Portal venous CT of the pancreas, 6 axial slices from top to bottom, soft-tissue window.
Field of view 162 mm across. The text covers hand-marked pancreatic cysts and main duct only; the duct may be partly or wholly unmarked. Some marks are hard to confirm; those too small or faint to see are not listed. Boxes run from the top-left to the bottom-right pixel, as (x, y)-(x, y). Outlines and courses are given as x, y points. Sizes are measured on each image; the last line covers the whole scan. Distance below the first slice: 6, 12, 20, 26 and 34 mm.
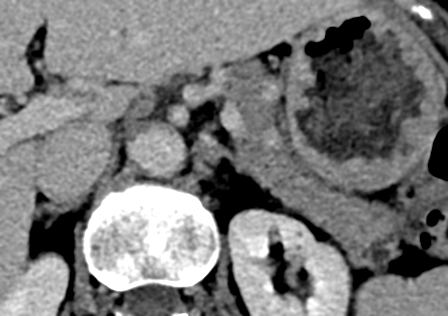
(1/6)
This slice shows a cyst in the pancreas, about 11 by 10 mm. Its attenuation is about 5 HU; the surrounding tissue measures about 55 HU. Cyst: (361, 240)-(389, 265).
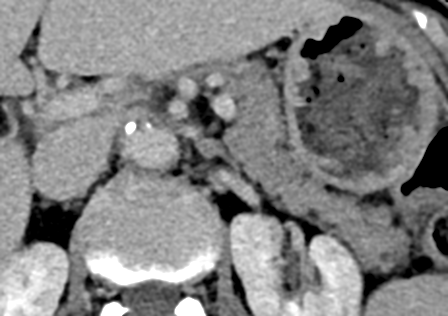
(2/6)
Pancreatic cyst, about 7 x 4 mm in this plane. Cyst: (380, 251)-(399, 261).
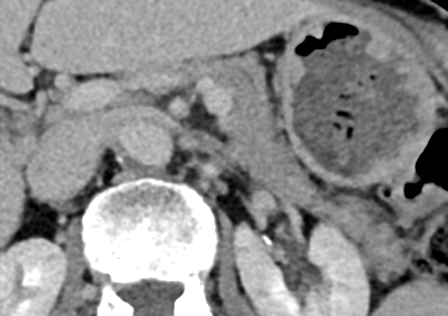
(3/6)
The main pancreatic duct meets this plane in two places, about 2 mm in caliber. First duct segment at (244, 72). Position of the second duct segment: (251, 81).
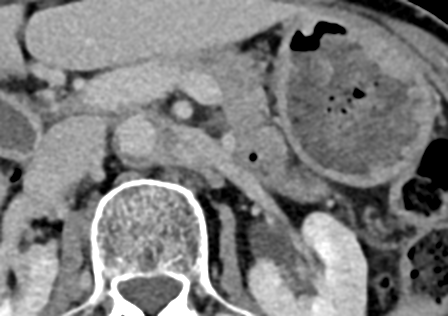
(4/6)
This slice does not pass through a cyst. The main duct crosses this plane, about 2 mm in caliber. Position of the main duct: (204, 60).
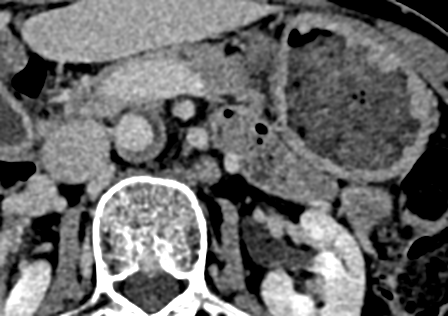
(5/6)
This slice does not pass through a cyst. The main duct crosses this plane, about 2 mm in diameter. Main duct: (180, 55).
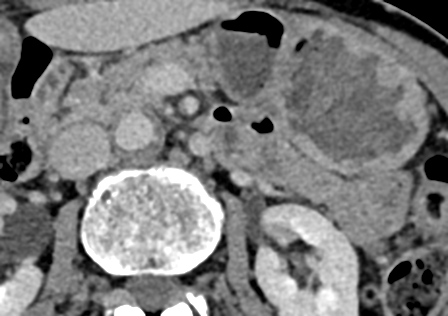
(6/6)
This slice does not pass through a cyst. The main duct crosses this plane, about 2 mm wide. Main duct at (149, 62).
Impression: Pancreatic cyst, up to 19 mm. Main pancreatic duct up to about 2 mm.